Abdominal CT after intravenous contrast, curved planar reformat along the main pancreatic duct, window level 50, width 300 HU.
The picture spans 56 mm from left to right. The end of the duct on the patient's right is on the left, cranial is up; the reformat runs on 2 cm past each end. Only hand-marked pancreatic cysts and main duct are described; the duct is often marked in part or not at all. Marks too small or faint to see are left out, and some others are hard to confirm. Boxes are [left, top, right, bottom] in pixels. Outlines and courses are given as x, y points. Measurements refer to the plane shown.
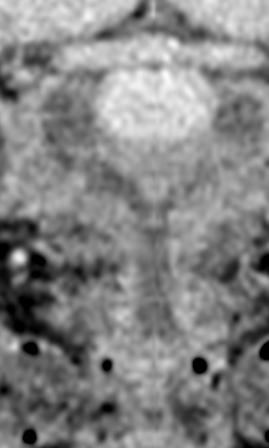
FINDINGS: A single pancreatic lesion appears as two separate cystic areas that join on other planes. They are listed from left to right on the picture. The first measures about 17 by 13 mm. The second is about 13 x 12 mm. The first measures about 25 HU, against about 80 HU in the tissue around it. The attenuation of the second is about 25 HU; the surrounding tissue measures about 80 HU. A 50 mm stretch of the main pancreatic duct lies in the plane, about 5 mm in diameter. The edge of the first part runs through 67,88 84,88 93,91 92,102 101,130 91,146 76,149 71,164 63,166 56,159 56,146 47,141 41,132 40,118 46,97 54,90. The edge of the second part runs through 222,91 246,93 258,100 265,120 265,130 258,139 241,138 225,142 217,139 211,129 211,122. Course of the main duct: 98,167 153,190 154,226 152,256 148,310 174,333.
Conclusion: Cystic lesion in the pancreas. Main duct up to about 5 mm wide where seen.